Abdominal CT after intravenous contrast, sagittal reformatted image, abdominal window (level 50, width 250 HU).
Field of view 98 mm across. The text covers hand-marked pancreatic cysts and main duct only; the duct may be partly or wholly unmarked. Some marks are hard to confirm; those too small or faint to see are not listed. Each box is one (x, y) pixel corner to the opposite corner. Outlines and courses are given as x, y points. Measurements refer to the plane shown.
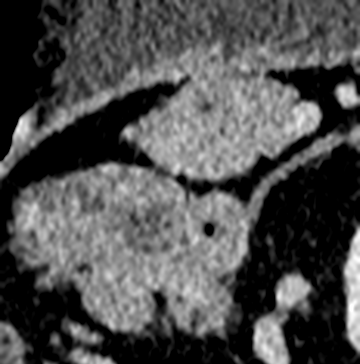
A cystic lesion is seen in the pancreas; it measures about 3 mm here. Cyst: (205, 107).